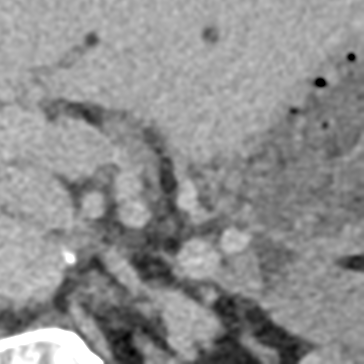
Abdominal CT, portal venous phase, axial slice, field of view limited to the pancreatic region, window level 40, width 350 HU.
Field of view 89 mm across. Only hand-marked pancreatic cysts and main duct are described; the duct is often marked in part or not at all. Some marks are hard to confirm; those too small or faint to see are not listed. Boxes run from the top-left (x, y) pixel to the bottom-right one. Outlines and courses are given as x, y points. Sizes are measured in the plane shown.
FINDINGS: Pancreatic cystic lesion, about 8 x 6 mm in this plane. It measures about 10 HU. Cyst at (259, 246) to (284, 279).
IMPRESSION: Cystic lesion in the pancreas.